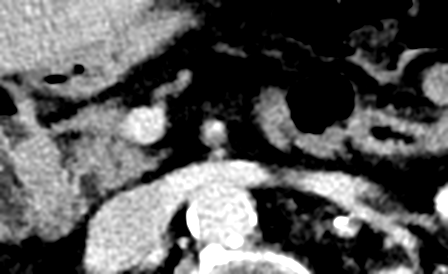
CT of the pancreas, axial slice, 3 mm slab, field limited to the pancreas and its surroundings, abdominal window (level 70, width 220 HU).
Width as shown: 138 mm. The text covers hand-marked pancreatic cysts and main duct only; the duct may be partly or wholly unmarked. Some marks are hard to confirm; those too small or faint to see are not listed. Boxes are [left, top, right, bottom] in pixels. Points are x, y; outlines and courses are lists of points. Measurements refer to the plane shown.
This slice does not pass through a cyst. The main pancreatic duct is cut across, about 3 mm wide. Main duct at (114, 137).